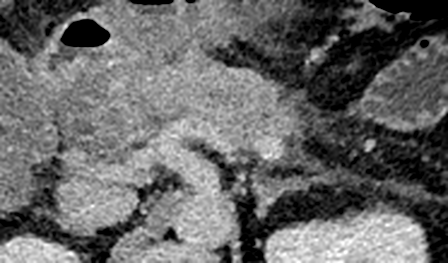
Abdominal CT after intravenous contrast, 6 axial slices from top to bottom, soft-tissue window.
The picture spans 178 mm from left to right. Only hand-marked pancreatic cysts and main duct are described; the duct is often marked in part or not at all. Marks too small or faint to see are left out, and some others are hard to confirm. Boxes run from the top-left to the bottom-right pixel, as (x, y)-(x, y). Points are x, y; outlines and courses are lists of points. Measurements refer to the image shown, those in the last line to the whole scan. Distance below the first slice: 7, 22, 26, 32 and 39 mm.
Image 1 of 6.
This slice does not pass through a cyst. The main duct crosses this plane, about 3 mm in caliber. Position of the main duct: (211, 95).
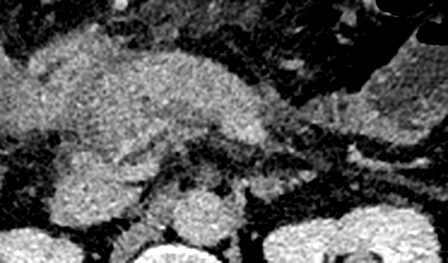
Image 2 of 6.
A cyst is seen in the pancreas; it measures about 4 mm here. Cyst at (145, 99).
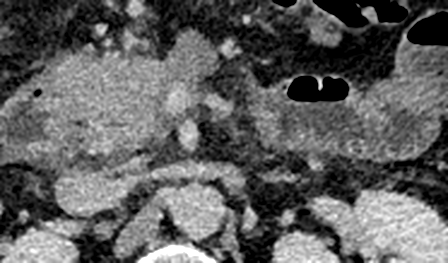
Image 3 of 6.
There is a pancreatic cyst, measuring about 7 x 2 mm on this slice. Cyst at (105, 120)-(121, 126).
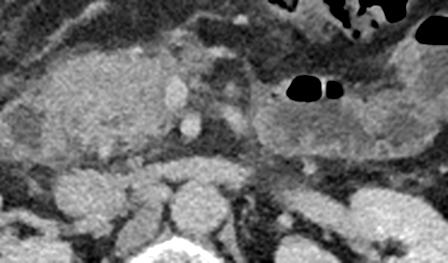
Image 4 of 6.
Pancreatic cyst, about 12 by 4 mm in this plane. The edge of the cyst runs through (128, 115) (128, 125) (125, 123) (123, 119) (117, 126) (102, 125) (100, 123) (100, 120) (109, 120) (114, 116) (124, 117).
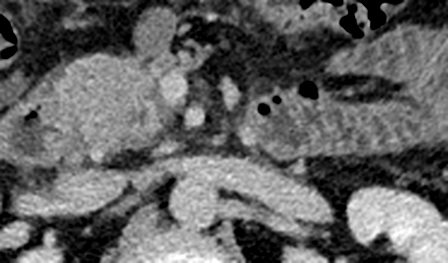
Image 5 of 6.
A cyst is seen in the pancreas; it measures about 7 by 5 mm here. Cyst at (131, 113)-(145, 124).
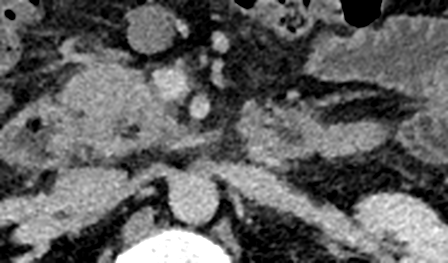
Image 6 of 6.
A cyst is seen in the pancreas; it measures about 8 x 5 mm here. Position of the cyst: (121, 125)-(139, 137).
Summary: Four pancreatic cysts; the largest measures up to 17 mm.